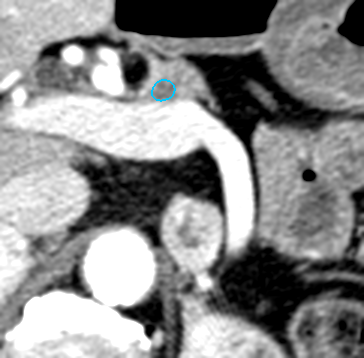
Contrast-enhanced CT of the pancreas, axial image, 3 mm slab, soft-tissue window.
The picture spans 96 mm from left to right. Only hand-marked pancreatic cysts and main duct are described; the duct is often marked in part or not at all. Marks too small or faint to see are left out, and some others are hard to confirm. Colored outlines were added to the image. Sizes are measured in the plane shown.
Findings: The blue outline marks a pancreatic cyst. Pancreatic cyst, about 6 x 5 mm in this plane.
IMPRESSION: Cyst in the pancreas.